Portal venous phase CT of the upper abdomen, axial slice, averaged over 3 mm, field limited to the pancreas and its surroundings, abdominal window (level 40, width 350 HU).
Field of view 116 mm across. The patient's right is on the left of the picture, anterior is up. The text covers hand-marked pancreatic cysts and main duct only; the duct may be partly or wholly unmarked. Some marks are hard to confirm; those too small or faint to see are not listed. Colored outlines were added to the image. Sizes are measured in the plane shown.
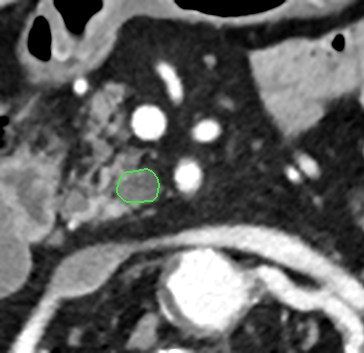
- Outlines: The structure outlined in green is a cystic lesion of the pancreas.
- Cysts: Pancreatic cystic lesion, about 1.3 x 1.0 cm in this plane.
- Measurements: It measures about 25 HU.
- Impression: Cystic lesion in the pancreas.